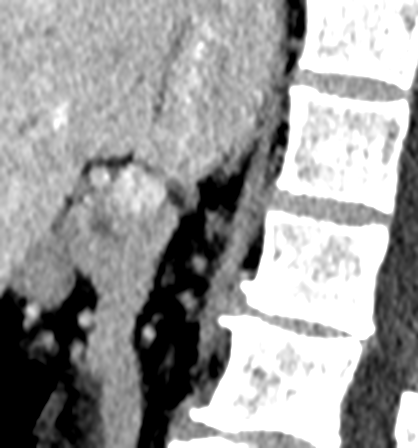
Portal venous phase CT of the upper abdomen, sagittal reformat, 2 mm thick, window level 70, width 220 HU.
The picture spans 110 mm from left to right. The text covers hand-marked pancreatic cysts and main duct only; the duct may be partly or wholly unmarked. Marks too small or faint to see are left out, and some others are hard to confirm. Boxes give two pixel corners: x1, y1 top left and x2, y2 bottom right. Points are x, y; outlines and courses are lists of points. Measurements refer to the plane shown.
No pancreatic cyst is seen on this plane. The main pancreatic duct is cut across, about 4 mm in caliber. Position of the main duct: (101, 227).